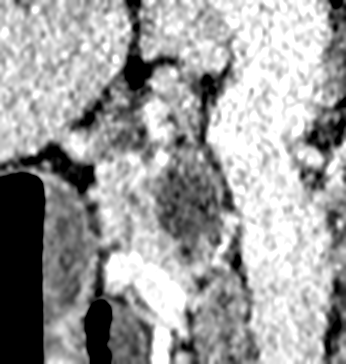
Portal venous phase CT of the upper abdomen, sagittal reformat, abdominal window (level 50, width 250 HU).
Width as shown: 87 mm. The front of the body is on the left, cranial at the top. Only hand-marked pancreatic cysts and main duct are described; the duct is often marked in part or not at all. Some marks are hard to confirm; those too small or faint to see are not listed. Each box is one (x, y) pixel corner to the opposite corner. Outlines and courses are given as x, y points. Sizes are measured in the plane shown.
There are two pancreatic cystic lesions in view. They are listed from left to right on the picture. The first is about 5 mm. The second measures about 25 by 17 mm. The second measures about 10 HU, against about 95 HU in the tissue around it. First cyst: (122, 187) to (136, 203). The edge of the second cyst runs through 176,158 195,158 207,164 209,168 204,175 205,179 214,188 215,196 222,207 222,223 220,227 201,238 197,243 196,250 190,256 181,253 176,242 162,228 156,216 159,187 175,172 174,159.